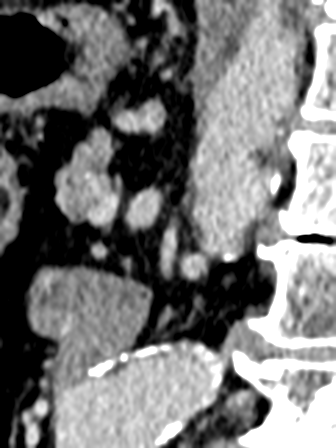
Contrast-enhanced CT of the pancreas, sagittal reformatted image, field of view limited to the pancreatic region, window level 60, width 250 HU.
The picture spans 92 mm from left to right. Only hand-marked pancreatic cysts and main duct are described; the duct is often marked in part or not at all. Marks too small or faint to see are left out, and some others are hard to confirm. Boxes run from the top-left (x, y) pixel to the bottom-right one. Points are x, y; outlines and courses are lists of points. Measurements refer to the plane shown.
Description: There is a pancreatic cyst, measuring about 4 mm on this plane. Cyst at (69, 180).
Conclusion: Pancreatic cyst, up to 4 mm.